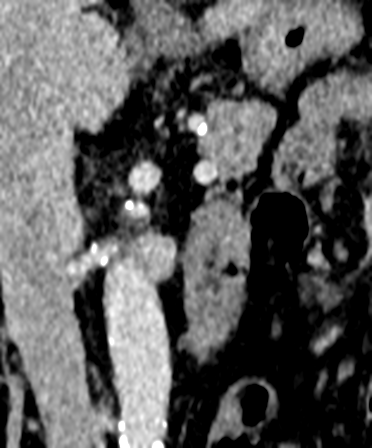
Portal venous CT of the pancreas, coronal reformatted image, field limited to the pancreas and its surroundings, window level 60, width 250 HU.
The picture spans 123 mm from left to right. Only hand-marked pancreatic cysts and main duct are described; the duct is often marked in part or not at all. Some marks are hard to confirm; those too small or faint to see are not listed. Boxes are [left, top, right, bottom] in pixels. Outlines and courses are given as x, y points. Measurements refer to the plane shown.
- Cysts: This plane does not pass through a cyst.
- Main duct: The main duct crosses this plane, about 2 mm wide.
- Position: Position of the main duct: (237, 130).
- Impression: Main pancreatic duct up to about 2 mm in this view.